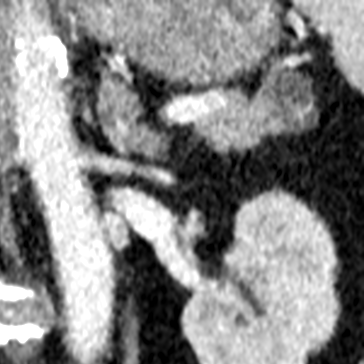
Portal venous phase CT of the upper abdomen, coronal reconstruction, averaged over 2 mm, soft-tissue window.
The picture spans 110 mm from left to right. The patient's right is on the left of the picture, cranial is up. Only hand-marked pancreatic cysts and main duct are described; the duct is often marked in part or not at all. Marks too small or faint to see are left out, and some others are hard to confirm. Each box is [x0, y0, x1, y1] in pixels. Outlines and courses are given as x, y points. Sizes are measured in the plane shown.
- Cysts: This plane shows a cystic lesion in the pancreas, about 1.7 x 1.4 cm.
- Measurements: It measures about 10 HU.
- Position: The edge of the cyst runs through 275,67 290,70 299,78 304,79 312,94 312,97 309,100 292,104 289,107 288,115 285,120 273,113 277,106 262,94 263,90 272,81 271,73.
- Impression: Pancreatic cystic lesion, up to 17 mm.